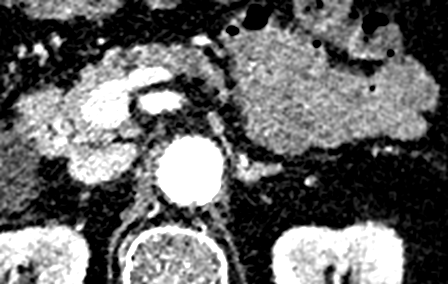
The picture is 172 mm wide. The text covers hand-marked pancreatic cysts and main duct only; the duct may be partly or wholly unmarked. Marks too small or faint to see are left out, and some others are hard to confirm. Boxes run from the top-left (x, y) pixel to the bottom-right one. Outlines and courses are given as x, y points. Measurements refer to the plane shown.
Contrast-enhanced CT of the pancreas, axial image, field of view limited to the pancreatic region, soft-tissue window.
- Cysts: A cyst is seen in the pancreas; it measures about 4 mm here.
- Position: Cyst at (312, 156).
- Impression: Pancreatic cyst.